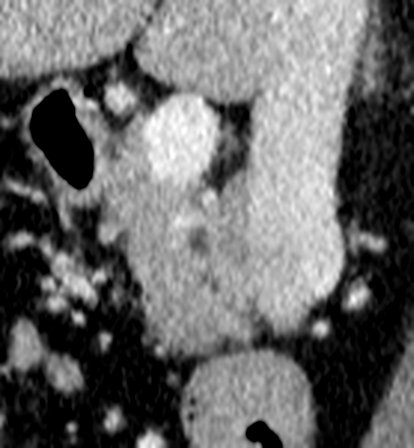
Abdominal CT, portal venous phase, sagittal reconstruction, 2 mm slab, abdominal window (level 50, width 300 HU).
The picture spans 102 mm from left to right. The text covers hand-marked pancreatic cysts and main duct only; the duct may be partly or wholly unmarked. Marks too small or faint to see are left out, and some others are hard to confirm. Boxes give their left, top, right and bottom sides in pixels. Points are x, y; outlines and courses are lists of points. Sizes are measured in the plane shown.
Description: No pancreatic cyst is seen on this plane. The main pancreatic duct is cut across, about 3 mm in diameter. Position of the main duct: (207, 277).
Impression: Main duct up to about 3 mm wide where seen.